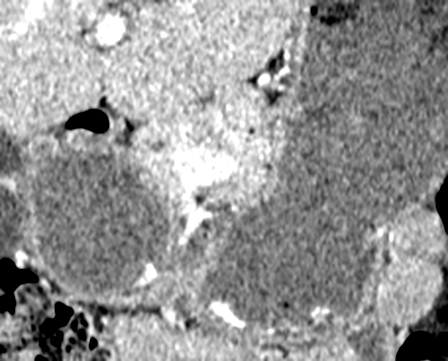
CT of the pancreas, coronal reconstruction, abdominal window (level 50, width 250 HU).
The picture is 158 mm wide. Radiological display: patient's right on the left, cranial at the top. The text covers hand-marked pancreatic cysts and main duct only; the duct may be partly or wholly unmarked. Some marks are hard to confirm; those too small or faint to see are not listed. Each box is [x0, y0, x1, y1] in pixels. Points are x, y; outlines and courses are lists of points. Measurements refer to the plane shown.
Description: This plane does not pass through a cyst. The main pancreatic duct meets this plane in two places, about 3 mm wide. First duct segment: (158, 145). Second duct segment at (252, 130).
Conclusion: Main duct up to about 3 mm wide where seen.